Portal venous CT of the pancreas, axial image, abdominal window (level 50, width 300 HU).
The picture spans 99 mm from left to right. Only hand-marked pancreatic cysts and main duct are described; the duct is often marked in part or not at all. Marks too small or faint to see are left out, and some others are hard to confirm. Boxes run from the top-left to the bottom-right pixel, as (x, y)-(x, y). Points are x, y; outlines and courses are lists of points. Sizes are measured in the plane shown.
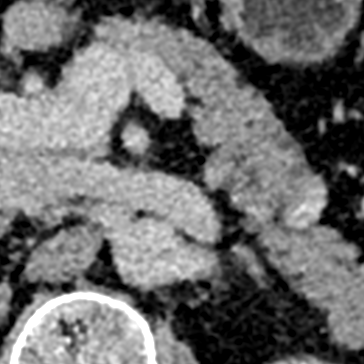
FINDINGS: A 7 mm stretch of the main pancreatic duct lies in the plane, about 2 mm in diameter. The main duct runs through (190, 59) (199, 65).
Impression: Main duct up to about 2 mm wide where seen.